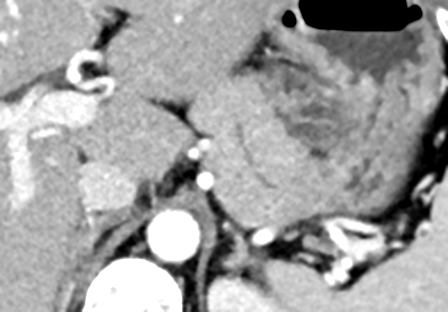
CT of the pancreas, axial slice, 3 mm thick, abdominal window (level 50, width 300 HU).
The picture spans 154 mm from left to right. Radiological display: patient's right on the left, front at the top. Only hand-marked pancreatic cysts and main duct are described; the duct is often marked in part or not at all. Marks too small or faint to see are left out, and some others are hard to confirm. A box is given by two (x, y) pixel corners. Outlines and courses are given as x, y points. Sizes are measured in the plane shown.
FINDINGS: No pancreatic cyst is seen on this slice. The main pancreatic duct meets this plane in two places, about 2 mm in diameter. Course of the first duct segment: (238, 124) (244, 147) (250, 161). The second duct segment runs through (259, 176) (271, 185).
Conclusion: Main duct up to about 2 mm wide where seen.